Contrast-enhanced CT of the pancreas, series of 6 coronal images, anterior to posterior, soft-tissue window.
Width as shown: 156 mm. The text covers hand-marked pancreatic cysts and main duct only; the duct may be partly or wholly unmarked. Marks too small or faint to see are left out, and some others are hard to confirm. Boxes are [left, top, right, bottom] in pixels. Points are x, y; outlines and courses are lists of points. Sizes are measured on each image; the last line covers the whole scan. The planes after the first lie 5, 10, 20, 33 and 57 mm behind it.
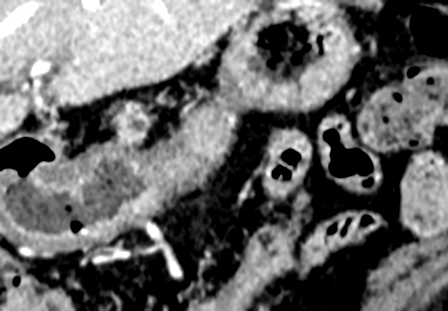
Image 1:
This plane shows a cystic lesion in the pancreas, about 5 mm. Cyst at (137, 125).
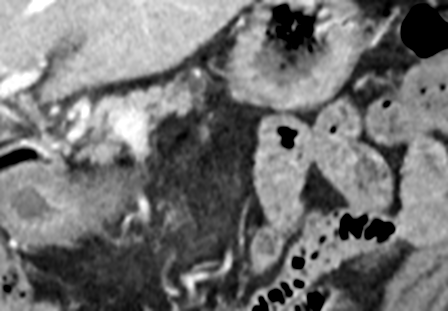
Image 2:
A cystic lesion is seen in the pancreas; it measures about 7 x 5 mm here. Cyst at [186, 76, 201, 94].
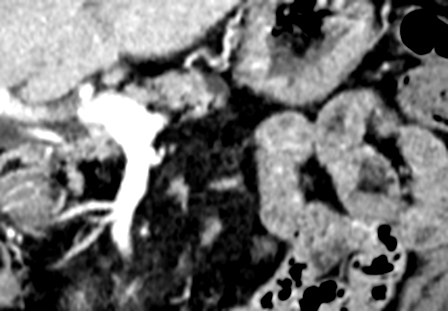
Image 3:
Pancreatic cystic lesion, about 9 by 6 mm in this plane. It measures about 10 HU. Outline of the cyst: 206,76 220,77 225,85 225,90 218,94 209,91 206,87 204,79.
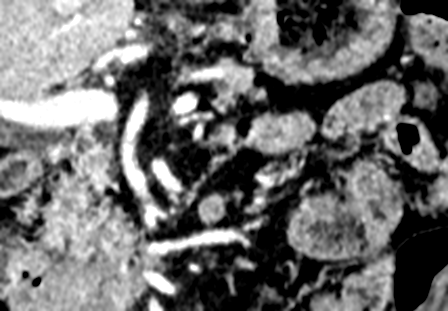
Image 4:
A cystic lesion is seen in the pancreas; it measures about 4 mm here. Cyst at (221, 83).
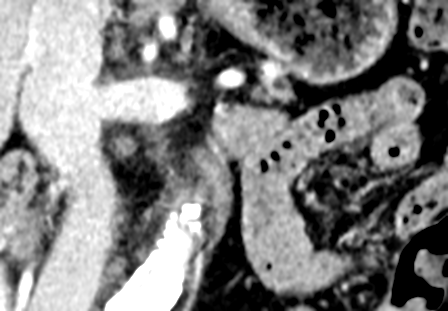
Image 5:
This plane shows a cystic lesion in the pancreas, about 5 mm. Cyst at [272, 79, 284, 92].
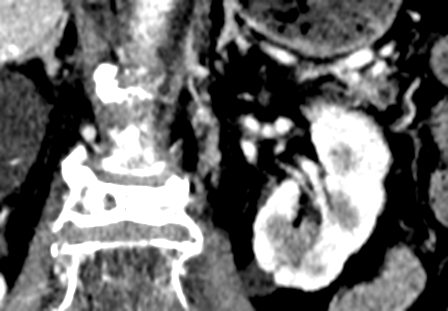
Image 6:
A cystic lesion is seen in the pancreas; it measures about 5 mm here. Cyst: [378, 88, 389, 101].
IMPRESSION: Largest pancreatic cystic lesion up to 12 mm.